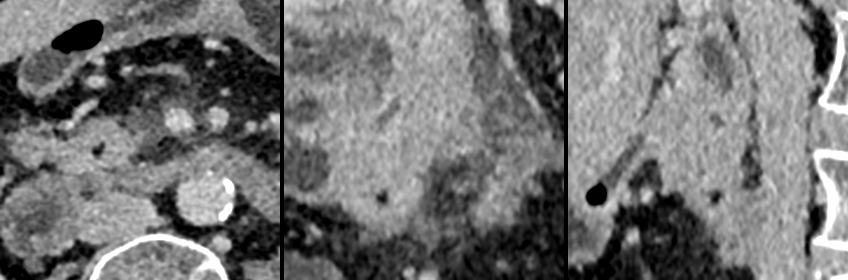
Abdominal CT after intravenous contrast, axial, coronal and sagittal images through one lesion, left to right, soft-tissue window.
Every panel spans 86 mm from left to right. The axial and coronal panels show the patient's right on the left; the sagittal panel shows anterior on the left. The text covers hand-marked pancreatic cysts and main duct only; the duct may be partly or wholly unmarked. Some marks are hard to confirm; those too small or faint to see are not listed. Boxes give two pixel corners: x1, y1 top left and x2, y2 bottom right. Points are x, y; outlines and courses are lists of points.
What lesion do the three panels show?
The three planes cross in a pancreatic cystic lesion. Dimensions on these planes: 4 (transverse) x 5 (AP) x 5 (craniocaudal) mm. The main pancreatic duct is visible on the coronal and sagittal panels, about 3 mm in diameter. Position of the cyst on the axial panel: x1=92 y1=142 x2=104 y2=156. Cyst on the coronal panel at x1=376 y1=190 x2=387 y2=204. Cyst on the sagittal panel at x1=708 y1=189 x2=721 y2=204.